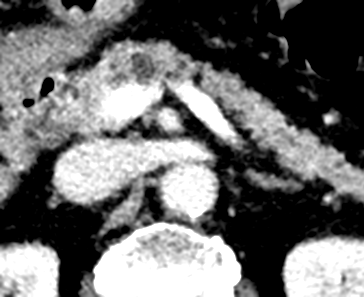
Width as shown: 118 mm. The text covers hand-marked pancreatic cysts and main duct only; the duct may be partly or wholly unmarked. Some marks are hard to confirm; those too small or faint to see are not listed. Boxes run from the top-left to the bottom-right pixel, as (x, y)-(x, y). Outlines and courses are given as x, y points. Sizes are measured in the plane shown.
Abdominal CT after intravenous contrast, axial image, averaged over 3 mm, abdominal window (level 50, width 250 HU).
A cystic lesion is seen in the pancreas; it measures about 11 x 7 mm here. It measures about 15 HU, against about 95 HU in the tissue around it. The main duct is cut in two separate segments on this slice, about 3 mm in diameter. The edge of the cyst runs through (135, 53) (147, 54) (151, 58) (155, 67) (155, 71) (148, 83) (140, 83) (132, 70) (130, 59). Position of the first duct segment: (119, 76). The second duct segment runs through (280, 130) (292, 141).